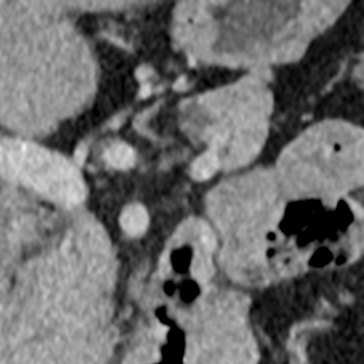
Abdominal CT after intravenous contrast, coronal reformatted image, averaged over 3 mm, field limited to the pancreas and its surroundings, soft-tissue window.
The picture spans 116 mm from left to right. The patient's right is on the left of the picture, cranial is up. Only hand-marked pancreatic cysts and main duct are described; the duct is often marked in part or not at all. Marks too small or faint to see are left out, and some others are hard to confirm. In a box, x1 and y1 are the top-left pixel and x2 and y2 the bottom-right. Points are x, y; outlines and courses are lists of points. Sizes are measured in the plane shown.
{"cysts": "Pancreatic cystic lesion, about 12 x 9 mm in this plane.", "measurements": "Its attenuation is about 15 HU.", "position": "The edge of the cyst runs through 191,100 197,100 211,120 197,137 189,130 188,126 181,120 179,115 182,108.", "impression": "Cystic lesion in the pancreas."}